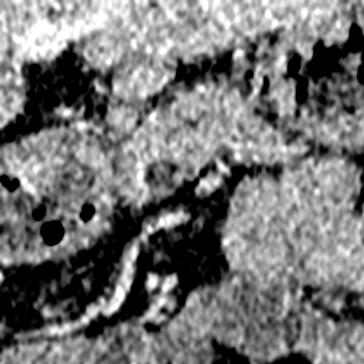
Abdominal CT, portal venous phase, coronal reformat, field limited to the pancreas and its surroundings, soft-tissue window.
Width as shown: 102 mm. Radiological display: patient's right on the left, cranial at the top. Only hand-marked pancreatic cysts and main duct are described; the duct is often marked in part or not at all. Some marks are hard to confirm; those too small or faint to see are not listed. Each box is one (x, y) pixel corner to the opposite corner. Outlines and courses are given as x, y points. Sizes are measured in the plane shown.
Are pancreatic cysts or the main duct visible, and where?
There are two pancreatic cysts in view. From left to right on the picture: The first is about 10 by 8 mm. The second is about 4 mm. The first measures about 5 HU. First cyst: (146, 159) to (179, 188). Second cyst: (193, 125).